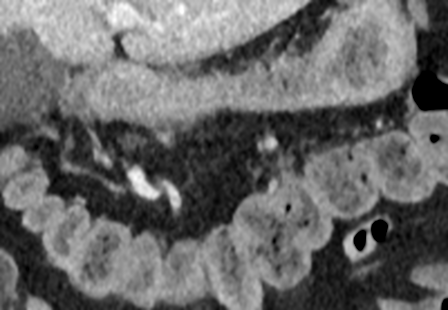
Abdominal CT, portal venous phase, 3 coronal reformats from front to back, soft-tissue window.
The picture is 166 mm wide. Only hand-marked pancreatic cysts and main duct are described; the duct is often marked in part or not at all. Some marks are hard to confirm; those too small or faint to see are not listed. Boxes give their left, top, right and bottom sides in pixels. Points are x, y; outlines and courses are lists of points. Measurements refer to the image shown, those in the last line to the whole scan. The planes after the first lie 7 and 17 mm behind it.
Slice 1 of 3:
This plane shows a cystic lesion in the pancreas, about 8 x 7 mm. Cyst at left=120, top=132, right=139, bottom=150.
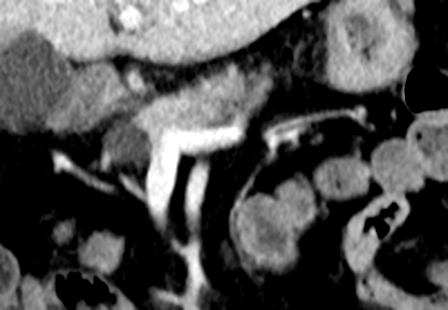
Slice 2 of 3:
A cystic lesion is seen in the pancreas; it measures about 1.9 x 1.5 cm here. Its attenuation is about 10 HU. Cyst: left=102, top=117, right=149, bottom=164.
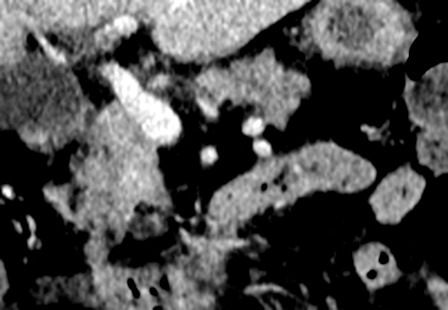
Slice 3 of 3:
A cystic lesion is seen in the pancreas; it measures about 15 x 9 mm here. Position of the cyst: left=129, top=202, right=152, bottom=241.
Summary: Two pancreatic cysts; the largest measures up to 22 mm.